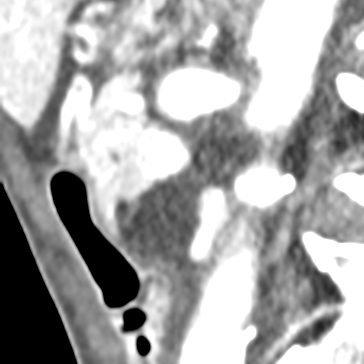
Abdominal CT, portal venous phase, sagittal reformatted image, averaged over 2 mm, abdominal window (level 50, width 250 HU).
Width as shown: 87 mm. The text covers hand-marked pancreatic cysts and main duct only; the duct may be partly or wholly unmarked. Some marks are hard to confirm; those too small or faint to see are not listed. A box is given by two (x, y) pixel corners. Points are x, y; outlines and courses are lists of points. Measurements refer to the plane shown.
FINDINGS: Pancreatic cyst, about 24 x 20 mm in this plane. Its attenuation is about 20 HU. Outline of the cyst: (164, 181) (174, 183) (197, 196) (196, 207) (199, 220) (188, 250) (191, 262) (191, 267) (188, 269) (181, 269) (158, 256) (145, 257) (132, 246) (122, 242) (116, 217) (118, 203) (123, 200) (134, 207) (143, 192).
Impression: Pancreatic cyst.